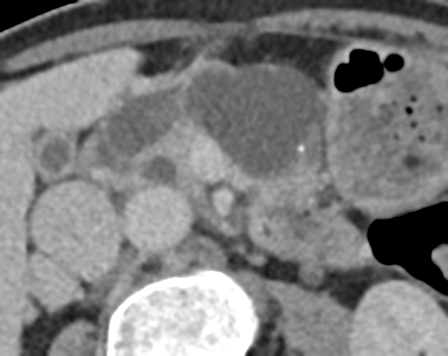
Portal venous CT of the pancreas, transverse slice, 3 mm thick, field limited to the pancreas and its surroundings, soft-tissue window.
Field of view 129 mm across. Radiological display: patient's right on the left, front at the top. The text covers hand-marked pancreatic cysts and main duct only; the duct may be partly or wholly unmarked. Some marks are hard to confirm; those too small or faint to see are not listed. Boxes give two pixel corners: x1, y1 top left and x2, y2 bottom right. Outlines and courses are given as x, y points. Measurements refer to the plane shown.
One pancreatic cyst appears as three separate parts on this slice. They are listed from left to right on the picture. The first is about 9 x 4 mm. The second measures about 10 by 6 mm. The third is about 6.3 x 3.2 cm. The first and third are under 3 mm apart and together measure about 66 x 35 mm. The second measures about 10 HU, against about 75 HU in the tissue around it. The attenuation of the third is about 10 HU. The edge of the first part runs through 102,145 106,146 121,161 122,166 118,168 111,167 101,161 99,149. The edge of the second part runs through 157,158 166,159 171,163 173,167 173,176 171,179 148,178 143,174 142,168. Outline of the third part: 263,68 292,69 313,82 319,91 322,111 298,149 291,170 285,174 262,177 244,172 215,139 181,113 182,94 176,99 177,116 167,130 141,150 125,153 108,137 107,124 111,116 139,96 183,87 209,69 233,73.